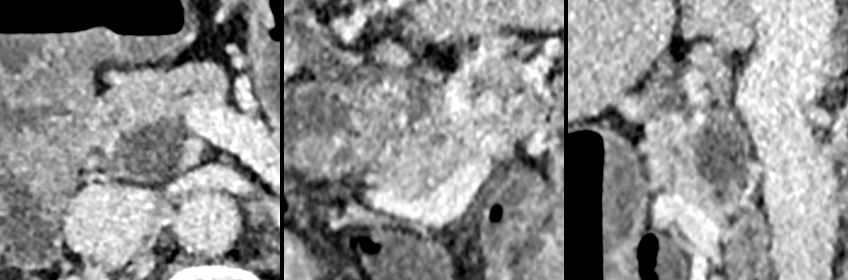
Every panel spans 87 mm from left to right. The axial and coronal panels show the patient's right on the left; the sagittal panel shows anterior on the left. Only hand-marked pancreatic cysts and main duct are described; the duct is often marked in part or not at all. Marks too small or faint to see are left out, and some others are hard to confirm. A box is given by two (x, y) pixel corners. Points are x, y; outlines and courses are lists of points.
Portal venous CT of the pancreas, three planes through a lesion (from the left: axial, coronal, sagittal), abdominal window (level 40, width 350 HU).
- Lesion: Pancreatic cystic lesion, seen in three planes. Dimensions on these planes: 3 (transverse) x 4 (AP) x 4 (craniocaudal) mm. The panels also cut one other cystic lesion.
- Main duct: The main pancreatic duct is visible on the axial and coronal panels, about 3 mm in diameter.
- Position: Cyst on the axial panel at (137, 103). Position of the cyst on the coronal panel: (425, 149). Position of the cyst on the sagittal panel: (667, 142)-(678, 154).
- Impression: Pancreatic cystic lesion, up to 4 mm.